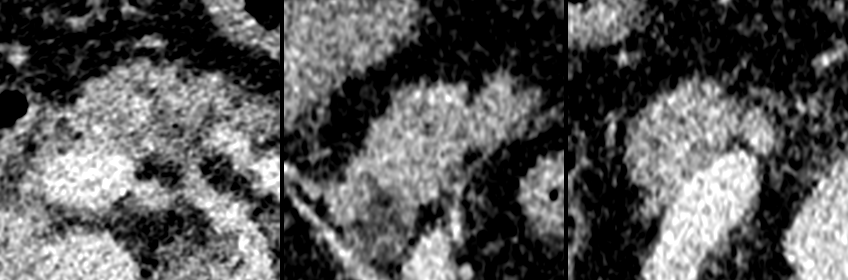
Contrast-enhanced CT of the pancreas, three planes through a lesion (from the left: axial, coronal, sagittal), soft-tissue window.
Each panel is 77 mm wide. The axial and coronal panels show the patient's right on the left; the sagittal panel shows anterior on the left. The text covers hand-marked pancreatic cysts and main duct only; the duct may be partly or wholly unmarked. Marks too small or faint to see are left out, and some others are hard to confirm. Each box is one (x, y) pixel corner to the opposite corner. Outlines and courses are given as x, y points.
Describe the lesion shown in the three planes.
The three planes cross in a pancreatic cyst. On these planes it measures about 5 mm transverse, 5 mm anteroposterior and 5 mm craniocaudal. One further cyst is also in view. Position of the cyst on the axial panel: (135, 80) to (154, 97). Cyst on the coronal panel at (423, 119) to (438, 136). Position of the cyst on the sagittal panel: (654, 142).